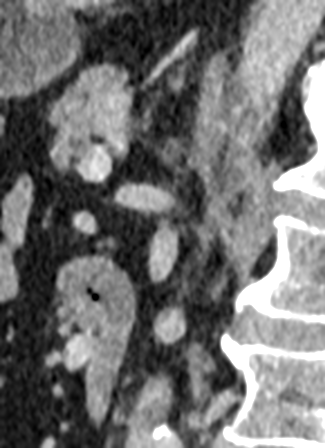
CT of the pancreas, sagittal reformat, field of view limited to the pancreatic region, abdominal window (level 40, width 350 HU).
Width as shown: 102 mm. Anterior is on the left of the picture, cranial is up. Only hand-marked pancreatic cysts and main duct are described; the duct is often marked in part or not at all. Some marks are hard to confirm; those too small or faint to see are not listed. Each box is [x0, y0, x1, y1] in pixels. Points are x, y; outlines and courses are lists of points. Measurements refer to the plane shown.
This plane does not pass through a cyst. The main duct can be followed for about 7 mm on this plane, about 2 mm in diameter. The main duct runs through 81,106 85,98.